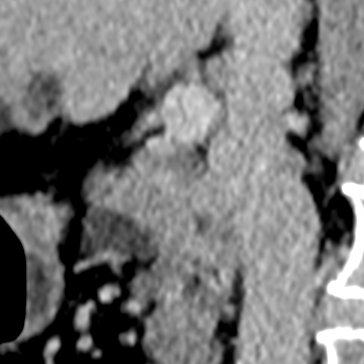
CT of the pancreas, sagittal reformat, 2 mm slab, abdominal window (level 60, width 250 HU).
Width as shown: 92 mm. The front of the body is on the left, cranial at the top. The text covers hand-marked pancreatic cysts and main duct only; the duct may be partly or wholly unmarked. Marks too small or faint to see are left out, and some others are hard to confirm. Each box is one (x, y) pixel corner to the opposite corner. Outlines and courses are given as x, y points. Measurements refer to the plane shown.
On this image: This plane shows two cysts in the pancreas. They are listed from left to right on the picture. The first is about 18 by 12 mm. The second measures about 8 x 6 mm. The first measures about 10 HU. Outline of the first cyst: 98,205 128,214 142,229 149,231 152,237 144,250 123,256 108,246 98,247 93,251 84,251 81,247 85,232 84,219. Outline of the second cyst: 192,272 197,272 200,275 205,286 201,294 205,298 202,303 196,300 188,300 183,295 187,277.
Impression: Two pancreatic cysts in this view.